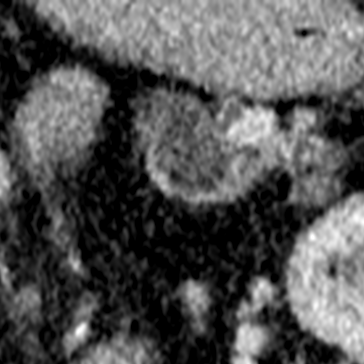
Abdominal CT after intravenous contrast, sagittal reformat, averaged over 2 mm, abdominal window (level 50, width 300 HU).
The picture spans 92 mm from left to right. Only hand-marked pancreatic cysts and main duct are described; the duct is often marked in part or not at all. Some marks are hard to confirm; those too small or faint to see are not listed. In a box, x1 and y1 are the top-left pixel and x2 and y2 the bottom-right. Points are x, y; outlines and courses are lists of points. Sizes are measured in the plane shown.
- Cysts: This plane shows two cysts in the pancreas. They are listed from left to right on the picture. The first measures about 29 by 24 mm. The second is about 10 by 5 mm.
- Measurements: The attenuation of the first is about 10 HU.
- Position: Position of the first cyst: x1=135 y1=90 x2=239 y2=192. Second cyst at x1=296 y1=162 x2=333 y2=181.
- Impression: Two pancreatic cysts in this view.